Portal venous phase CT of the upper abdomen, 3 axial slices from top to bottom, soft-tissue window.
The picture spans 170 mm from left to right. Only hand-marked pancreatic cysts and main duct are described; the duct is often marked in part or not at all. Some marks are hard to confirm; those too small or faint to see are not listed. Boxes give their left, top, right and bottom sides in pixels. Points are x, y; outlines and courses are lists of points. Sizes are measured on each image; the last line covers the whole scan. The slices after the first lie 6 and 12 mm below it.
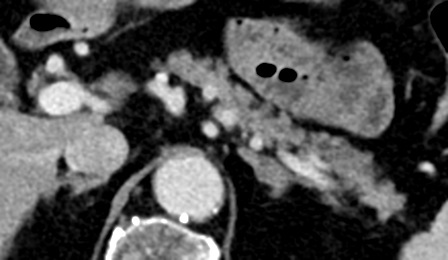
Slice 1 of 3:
This slice shows a cystic lesion in the pancreas, about 8 x 4 mm. Cyst at left=362, top=163, right=380, bottom=173.
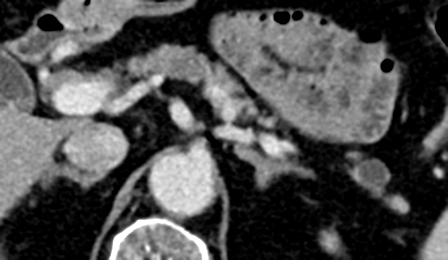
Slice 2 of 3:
There is a pancreatic cystic lesion, measuring about 12 by 11 mm on this slice. Cyst: left=359, top=158, right=387, bottom=187.
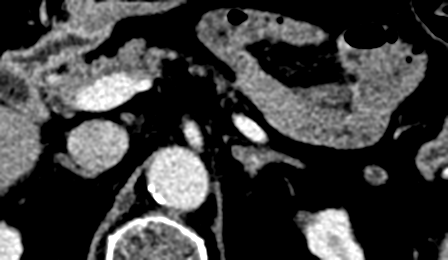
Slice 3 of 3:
This slice shows a cystic lesion in the pancreas, about 4 mm. Cyst at (375, 174).
Summary: One cystic lesion in the pancreas, 16 mm.